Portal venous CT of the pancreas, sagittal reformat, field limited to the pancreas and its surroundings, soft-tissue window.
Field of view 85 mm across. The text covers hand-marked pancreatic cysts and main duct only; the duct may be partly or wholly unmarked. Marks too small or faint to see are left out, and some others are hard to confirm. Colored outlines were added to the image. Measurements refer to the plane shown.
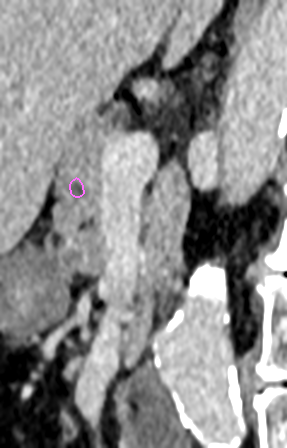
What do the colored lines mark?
The structure outlined in pink is the main pancreatic duct. This plane does not pass through a cyst. The main duct crosses this plane, about 3 mm wide.